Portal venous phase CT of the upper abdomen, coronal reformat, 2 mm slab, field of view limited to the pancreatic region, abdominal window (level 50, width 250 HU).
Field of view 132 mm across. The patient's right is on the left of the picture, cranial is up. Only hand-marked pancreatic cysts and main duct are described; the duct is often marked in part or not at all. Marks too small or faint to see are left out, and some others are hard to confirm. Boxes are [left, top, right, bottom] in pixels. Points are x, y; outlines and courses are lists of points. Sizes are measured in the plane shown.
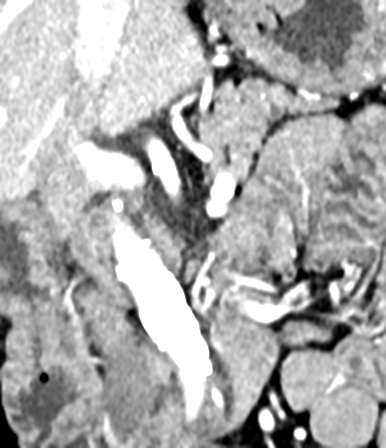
On this image: This plane does not pass through a cyst. The main pancreatic duct is cut across, about 2 mm in diameter. Position of the main duct: (243, 96).
Impression: Main pancreatic duct up to about 2 mm in this view.